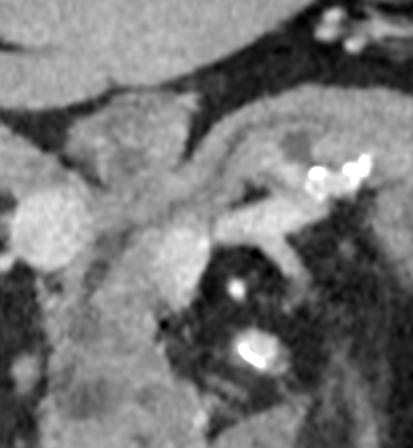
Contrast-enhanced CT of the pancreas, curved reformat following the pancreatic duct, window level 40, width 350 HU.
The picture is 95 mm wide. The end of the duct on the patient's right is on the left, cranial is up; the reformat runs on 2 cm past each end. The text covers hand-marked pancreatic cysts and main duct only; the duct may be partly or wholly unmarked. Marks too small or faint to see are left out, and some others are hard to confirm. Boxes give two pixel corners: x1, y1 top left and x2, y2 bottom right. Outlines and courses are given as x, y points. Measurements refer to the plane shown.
Description: Five cystic areas are seen in the pancreas on this reformat. They are listed from left to right, the upper first where one lies above another. The first is about 6 x 5 mm. The second measures about 15 by 10 mm. The third is about 5 mm. The third lies caudal to the duct, in the middle third of the reformat. The fourth measures about 6 by 4 mm. The fourth is cut off by the edge of the picture. On the reformat the fourth is in the middle third, caudal to the duct. The fifth measures about 9 by 8 mm. On the reformat the fifth is in the right third, caudal to the duct. The second and third are parts of one lesion that join on other planes. The distance from the first to the main pancreatic duct is about 3 mm. The second measures about 10 HU. The fifth measures about 20 HU, against about 110 HU in the tissue around it. The longest visible stretch of the main duct spans about 40 mm, with three further segments on this reformat; it is 2 to 5 mm in caliber. First area: x1=77 y1=318 x2=101 y2=342. Position of the second area: x1=56 y1=378 x2=119 y2=422. Third area at (148, 401). Fourth area: x1=133 y1=432 x2=155 y2=447. Fifth area at x1=279 y1=126 x2=312 y2=163. The first duct segment runs through 85,299 102,267 118,236 159,219 190,202. The second duct segment runs through 210,197 223,164 242,132. Third duct segment at (272, 121). The fourth duct segment runs through 293,118 307,116.
IMPRESSION: Four pancreatic cysts in this view. Main duct up to about 5 mm wide where seen.